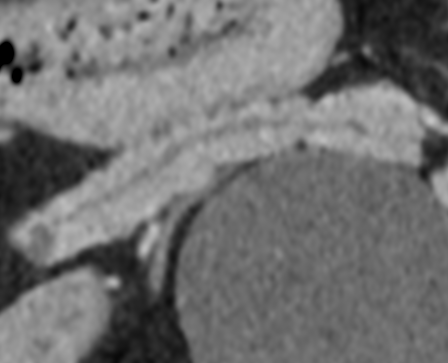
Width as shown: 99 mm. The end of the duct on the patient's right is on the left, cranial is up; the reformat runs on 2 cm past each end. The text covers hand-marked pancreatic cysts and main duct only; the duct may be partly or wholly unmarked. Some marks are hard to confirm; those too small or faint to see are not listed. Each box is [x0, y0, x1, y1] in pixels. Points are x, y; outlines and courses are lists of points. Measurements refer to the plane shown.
Contrast-enhanced CT of the pancreas, curved reformat following the pancreatic duct, abdominal window (level 40, width 350 HU).
Findings: This reformat shows a cystic lesion in the pancreas, about 9 by 5 mm. On the reformat it is in the left third, caudal to the duct. The longest visible stretch of the main duct spans about 30 mm, with two further segments on this reformat; it is about 2 mm in diameter. Outline of the cyst: 38,222 46,224 54,235 53,251 42,261 35,259 31,246 31,232. The first duct segment runs through 86,206 120,190 151,169 180,147. The second duct segment runs through 207,137 244,126 270,124 308,121. The third duct segment runs through 336,124 361,129.
Summary: Pancreatic cystic lesion, up to 9 mm. Main pancreatic duct up to about 2 mm in this view.